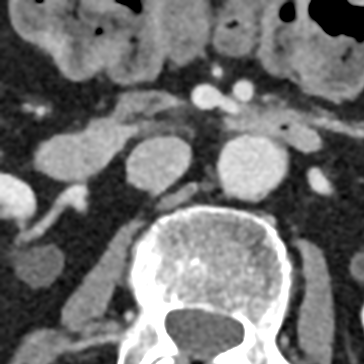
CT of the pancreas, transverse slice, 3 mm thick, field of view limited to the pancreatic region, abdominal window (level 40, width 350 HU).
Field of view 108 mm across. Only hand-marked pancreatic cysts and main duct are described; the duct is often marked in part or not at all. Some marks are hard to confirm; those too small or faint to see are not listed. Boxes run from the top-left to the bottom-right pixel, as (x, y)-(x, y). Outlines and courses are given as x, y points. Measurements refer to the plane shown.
- Cysts: This slice shows a cystic lesion in the pancreas, about 5 mm.
- Position: Position of the cyst: (177, 113).
- Impression: Cystic lesion in the pancreas.